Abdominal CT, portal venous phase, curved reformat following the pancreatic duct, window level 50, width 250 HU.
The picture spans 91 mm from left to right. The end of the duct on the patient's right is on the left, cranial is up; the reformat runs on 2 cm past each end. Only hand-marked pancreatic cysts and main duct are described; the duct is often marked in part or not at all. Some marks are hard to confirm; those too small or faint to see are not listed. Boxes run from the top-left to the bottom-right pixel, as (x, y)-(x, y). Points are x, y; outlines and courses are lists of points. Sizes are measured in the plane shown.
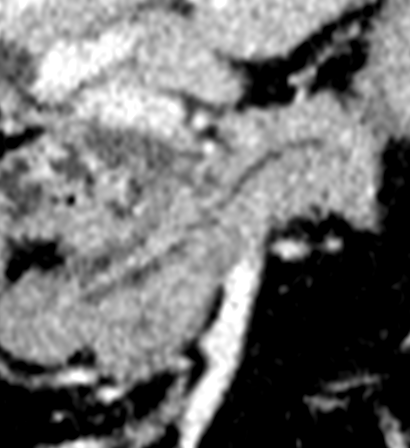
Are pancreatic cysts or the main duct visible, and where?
A 65 mm stretch of the main pancreatic duct lies in the plane, about 4 mm in diameter. Course of the main duct: (87, 299) (133, 278) (184, 239) (223, 203) (272, 156) (318, 144).